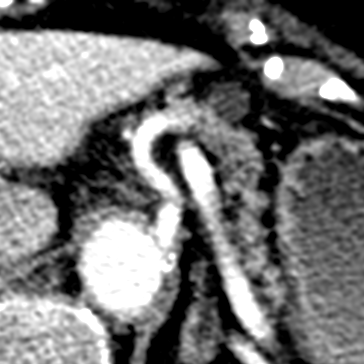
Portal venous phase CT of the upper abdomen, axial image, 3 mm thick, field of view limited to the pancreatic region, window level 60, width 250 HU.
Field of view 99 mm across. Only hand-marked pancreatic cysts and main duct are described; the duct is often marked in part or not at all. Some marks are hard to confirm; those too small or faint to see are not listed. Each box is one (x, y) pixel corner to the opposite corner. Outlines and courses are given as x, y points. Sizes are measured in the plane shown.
Pancreatic cyst, about 12 by 10 mm in this plane. Its attenuation is about 5 HU. Position of the cyst: (209, 82) to (247, 123).